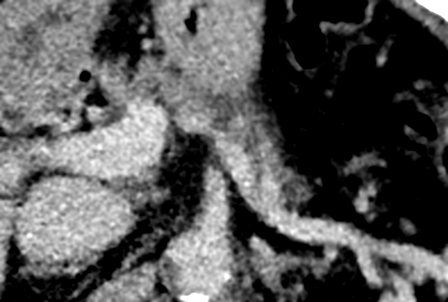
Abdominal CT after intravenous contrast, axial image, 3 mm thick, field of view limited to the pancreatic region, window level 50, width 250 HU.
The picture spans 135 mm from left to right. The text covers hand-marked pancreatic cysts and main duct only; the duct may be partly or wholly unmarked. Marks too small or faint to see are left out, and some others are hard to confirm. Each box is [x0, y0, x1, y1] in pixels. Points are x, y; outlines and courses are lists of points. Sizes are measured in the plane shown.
Pancreatic cyst, about 7 by 6 mm in this plane. Cyst: [281, 178, 303, 197].